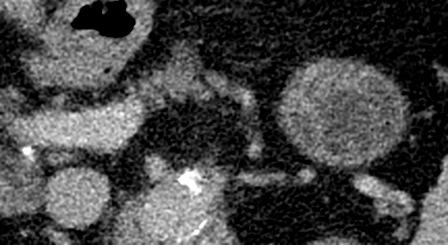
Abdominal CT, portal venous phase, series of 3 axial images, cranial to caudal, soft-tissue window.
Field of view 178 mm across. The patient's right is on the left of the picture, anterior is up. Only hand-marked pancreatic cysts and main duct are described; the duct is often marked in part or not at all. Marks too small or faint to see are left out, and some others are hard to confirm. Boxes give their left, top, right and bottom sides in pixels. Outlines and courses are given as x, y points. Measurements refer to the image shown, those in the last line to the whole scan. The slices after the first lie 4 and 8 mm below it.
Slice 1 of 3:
A cystic lesion is seen in the pancreas; it measures about 10 by 8 mm here. Cyst at left=173, top=46, right=192, bottom=70.
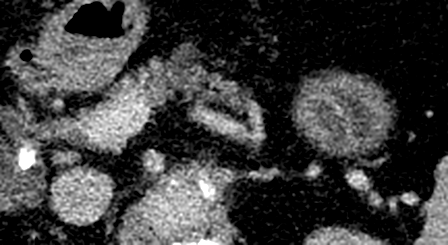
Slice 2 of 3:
This slice shows a cystic lesion in the pancreas, about 15 x 12 mm. Position of the cyst: left=169, top=47, right=196, bottom=83.
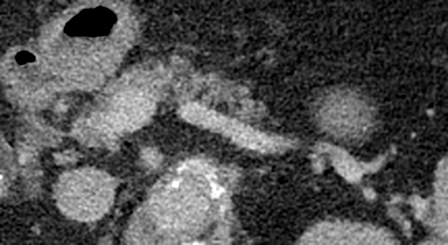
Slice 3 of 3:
There is a pancreatic cystic lesion, measuring about 13 by 9 mm on this slice. Position of the cyst: left=170, top=60, right=193, bottom=89.
Conclusion: One cystic lesion in the pancreas, 21 mm.